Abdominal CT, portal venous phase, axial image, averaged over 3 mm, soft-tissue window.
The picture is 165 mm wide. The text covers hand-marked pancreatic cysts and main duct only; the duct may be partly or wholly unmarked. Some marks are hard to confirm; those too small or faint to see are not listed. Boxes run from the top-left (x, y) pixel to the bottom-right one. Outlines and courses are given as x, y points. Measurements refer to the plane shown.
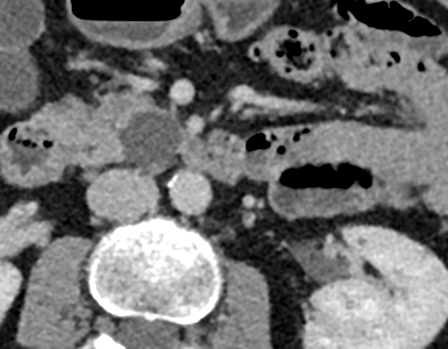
FINDINGS: This slice shows a cyst in the pancreas, about 24 x 22 mm. It measures about 10 HU. Cyst at (117, 111) to (182, 169).
IMPRESSION: Pancreatic cyst, up to 24 mm.